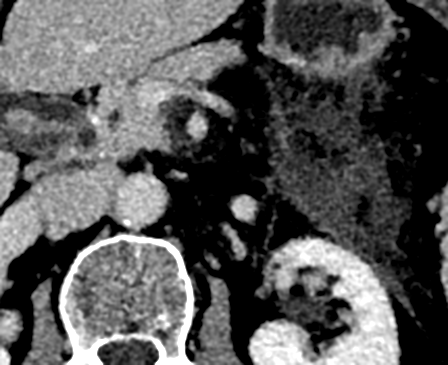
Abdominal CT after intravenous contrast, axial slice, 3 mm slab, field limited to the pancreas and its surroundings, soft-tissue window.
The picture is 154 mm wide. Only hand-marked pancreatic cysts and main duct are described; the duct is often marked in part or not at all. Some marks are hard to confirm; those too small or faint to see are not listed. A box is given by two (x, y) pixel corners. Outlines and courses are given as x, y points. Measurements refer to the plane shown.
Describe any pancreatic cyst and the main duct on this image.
This slice does not pass through a cyst. The main pancreatic duct meets this plane in two places, about 4 mm in caliber. Position of the first duct segment: (114, 116). Second duct segment at (131, 82).